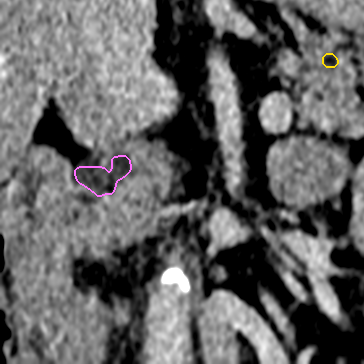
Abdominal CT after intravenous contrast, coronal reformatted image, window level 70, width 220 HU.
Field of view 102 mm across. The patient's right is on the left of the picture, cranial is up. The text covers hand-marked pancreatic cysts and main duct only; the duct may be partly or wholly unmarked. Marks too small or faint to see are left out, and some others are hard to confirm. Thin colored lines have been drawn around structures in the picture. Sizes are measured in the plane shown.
The structure outlined in pink is a cystic lesion of the pancreas. The structure outlined in yellow is the main pancreatic duct. Pancreatic cystic lesion, about 16 x 8 mm in this plane. Its attenuation is about 15 HU. The main pancreatic duct is cut across, about 3 mm in caliber.